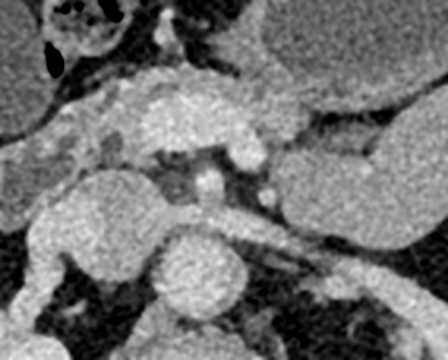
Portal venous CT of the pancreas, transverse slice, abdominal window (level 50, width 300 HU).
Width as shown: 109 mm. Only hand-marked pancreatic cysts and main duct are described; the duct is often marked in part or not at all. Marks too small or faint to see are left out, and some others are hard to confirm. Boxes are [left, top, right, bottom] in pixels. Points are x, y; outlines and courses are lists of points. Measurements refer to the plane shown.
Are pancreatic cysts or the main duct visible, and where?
No pancreatic cyst is seen on this slice. The main duct can be followed for about 9 mm on this slice, about 3 mm in caliber. Course of the main duct: 151,92 173,86.